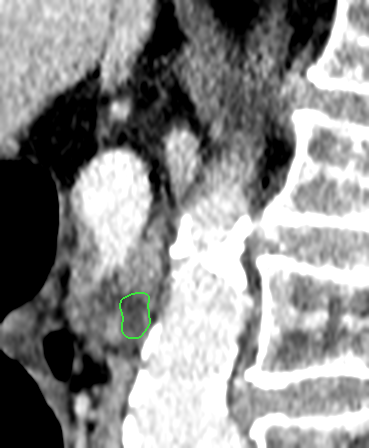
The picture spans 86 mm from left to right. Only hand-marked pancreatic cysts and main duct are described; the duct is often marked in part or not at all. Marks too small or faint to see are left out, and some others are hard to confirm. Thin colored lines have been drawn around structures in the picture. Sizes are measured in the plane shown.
CT of the pancreas, sagittal reconstruction, 2 mm thick, field of view limited to the pancreatic region, abdominal window (level 70, width 220 HU).
Description: The green outline marks a pancreatic cyst. There is a pancreatic cyst, measuring about 11 x 7 mm on this plane. Its attenuation is about 30 HU; the surrounding tissue measures about 75 HU.
IMPRESSION: Pancreatic cyst, up to 11 mm.